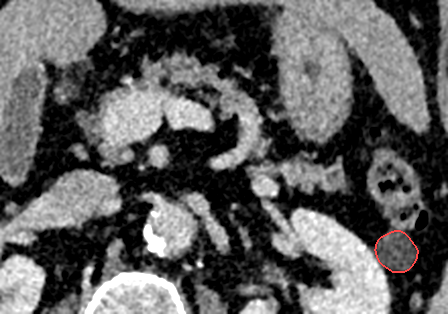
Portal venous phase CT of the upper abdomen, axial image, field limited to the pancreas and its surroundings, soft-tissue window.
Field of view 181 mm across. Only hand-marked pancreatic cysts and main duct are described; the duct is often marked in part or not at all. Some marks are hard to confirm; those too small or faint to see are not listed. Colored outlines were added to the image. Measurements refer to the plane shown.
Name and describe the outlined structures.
The structure outlined in red is a cystic lesion of the pancreas. A cystic lesion is seen in the pancreas; it measures about 17 by 15 mm here. Its attenuation is about 5 HU.